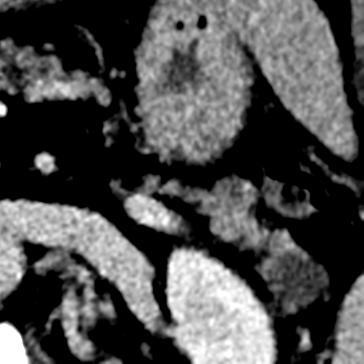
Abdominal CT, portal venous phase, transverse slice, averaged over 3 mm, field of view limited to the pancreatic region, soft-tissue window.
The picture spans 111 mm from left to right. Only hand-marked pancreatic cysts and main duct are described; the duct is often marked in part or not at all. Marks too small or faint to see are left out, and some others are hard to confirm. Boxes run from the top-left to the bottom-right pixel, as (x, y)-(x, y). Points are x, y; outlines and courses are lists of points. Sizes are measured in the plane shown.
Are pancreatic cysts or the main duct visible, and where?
This slice shows a cyst in the pancreas, about 20 by 15 mm. It measures about 10 HU. Outline of the cyst: (283, 253) (305, 257) (318, 262) (325, 271) (328, 286) (327, 292) (306, 305) (297, 305) (286, 302) (278, 297) (273, 291) (267, 278) (267, 274) (276, 258).